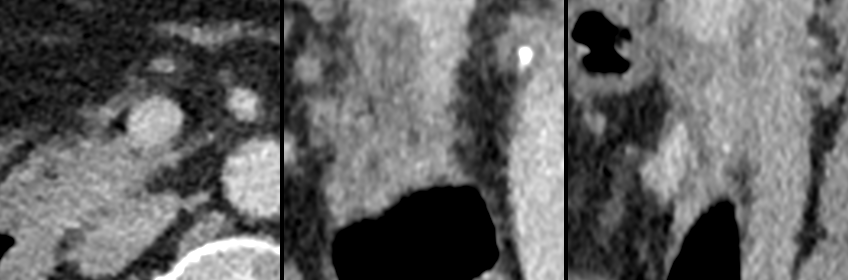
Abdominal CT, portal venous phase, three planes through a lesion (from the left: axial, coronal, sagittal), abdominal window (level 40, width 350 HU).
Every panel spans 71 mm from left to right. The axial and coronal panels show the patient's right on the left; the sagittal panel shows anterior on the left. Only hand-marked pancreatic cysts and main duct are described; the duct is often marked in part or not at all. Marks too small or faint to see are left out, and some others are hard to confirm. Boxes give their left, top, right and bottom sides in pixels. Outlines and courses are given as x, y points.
FINDINGS: Pancreatic cyst, seen in three planes. Here it spans about 3 mm from side to side, 3 mm from front to back and 5 mm from top to bottom. The panels also cut one other cyst. Cyst on the axial panel: (135, 153). Cyst on the coronal panel at (413, 136). Cyst on the sagittal panel: (703, 159).
Conclusion: Pancreatic cyst, up to 5 mm.